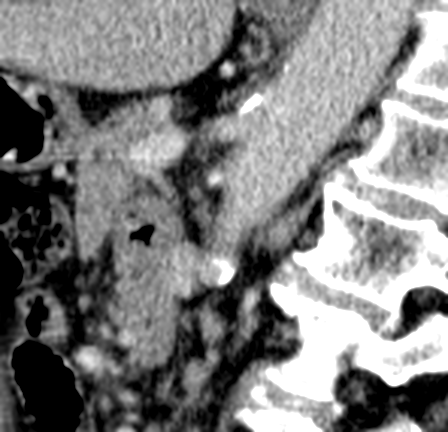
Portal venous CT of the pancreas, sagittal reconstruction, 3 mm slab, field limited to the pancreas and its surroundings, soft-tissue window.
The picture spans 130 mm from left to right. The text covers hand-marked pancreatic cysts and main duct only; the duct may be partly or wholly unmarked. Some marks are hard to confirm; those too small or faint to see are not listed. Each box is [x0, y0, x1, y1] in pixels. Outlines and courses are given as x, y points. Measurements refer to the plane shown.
On this image: No pancreatic cyst is seen on this plane. The main pancreatic duct is cut across, about 2 mm in caliber. Main duct: (98, 154).
IMPRESSION: Main pancreatic duct up to about 2 mm in this view.